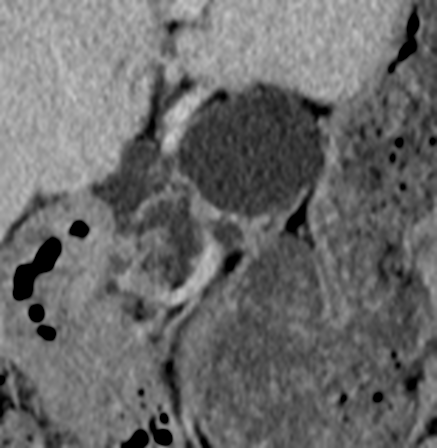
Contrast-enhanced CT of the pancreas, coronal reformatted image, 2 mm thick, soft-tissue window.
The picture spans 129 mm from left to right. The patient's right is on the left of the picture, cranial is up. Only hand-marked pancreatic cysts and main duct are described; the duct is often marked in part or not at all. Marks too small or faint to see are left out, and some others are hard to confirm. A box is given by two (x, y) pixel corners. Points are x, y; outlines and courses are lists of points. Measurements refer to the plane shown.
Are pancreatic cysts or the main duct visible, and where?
Pancreatic cyst, about 68 x 39 mm in this plane. Its attenuation is about 10 HU. Outline of the cyst: (270, 87) (303, 100) (324, 144) (317, 175) (296, 199) (254, 218) (227, 214) (241, 238) (226, 242) (210, 231) (222, 211) (195, 186) (189, 214) (202, 236) (186, 259) (165, 245) (162, 228) (119, 230) (102, 188) (130, 141) (148, 138) (173, 160) (201, 112).